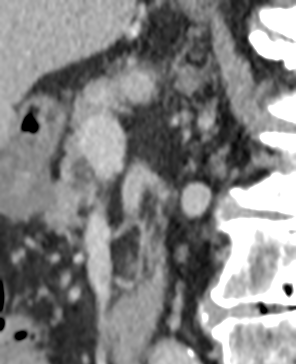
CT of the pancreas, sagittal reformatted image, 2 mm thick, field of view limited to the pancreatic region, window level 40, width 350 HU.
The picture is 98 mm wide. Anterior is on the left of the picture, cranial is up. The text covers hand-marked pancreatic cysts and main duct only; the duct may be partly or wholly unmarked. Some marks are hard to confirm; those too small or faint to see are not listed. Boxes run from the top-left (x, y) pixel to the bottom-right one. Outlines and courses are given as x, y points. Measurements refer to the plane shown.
Description: There is a pancreatic cyst, measuring about 8 x 6 mm on this plane. Cyst at (72, 155) to (89, 179).
IMPRESSION: Cyst in the pancreas.